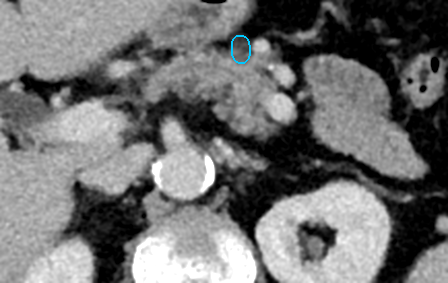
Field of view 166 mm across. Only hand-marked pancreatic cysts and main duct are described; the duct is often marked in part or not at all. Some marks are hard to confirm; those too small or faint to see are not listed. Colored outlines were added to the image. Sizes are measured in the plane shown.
CT of the pancreas, axial slice, 3 mm slab, field limited to the pancreas and its surroundings, abdominal window (level 50, width 300 HU).
On this image: The structure outlined in blue is a cystic lesion of the pancreas. This slice shows a cystic lesion in the pancreas, about 10 by 6 mm. Its attenuation is about -5 HU.
Conclusion: Cystic lesion in the pancreas.